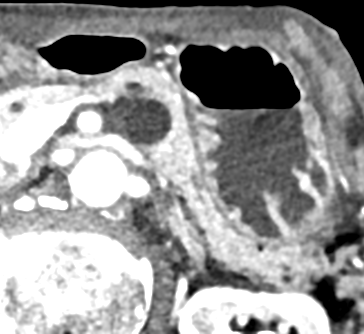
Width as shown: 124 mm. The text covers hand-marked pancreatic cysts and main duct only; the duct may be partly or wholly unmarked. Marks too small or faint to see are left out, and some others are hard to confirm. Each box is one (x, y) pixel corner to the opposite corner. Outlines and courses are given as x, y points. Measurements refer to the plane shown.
CT of the pancreas, transverse slice, field limited to the pancreas and its surroundings, soft-tissue window.
- Cysts: Pancreatic cystic lesion, about 22 by 17 mm in this plane.
- Measurements: It measures about 15 HU, against about 155 HU in the tissue around it.
- Main duct: The main duct is cut in three separate segments on this slice, about 3 mm wide.
- Position: Position of the cyst: (114, 83) to (170, 145). Position of the first duct segment: (14, 107). Course of the second duct segment: 193,178 197,185. Position of the third duct segment: (285, 268).
- Impression: Pancreatic cystic lesion. Main duct up to about 3 mm wide where seen.